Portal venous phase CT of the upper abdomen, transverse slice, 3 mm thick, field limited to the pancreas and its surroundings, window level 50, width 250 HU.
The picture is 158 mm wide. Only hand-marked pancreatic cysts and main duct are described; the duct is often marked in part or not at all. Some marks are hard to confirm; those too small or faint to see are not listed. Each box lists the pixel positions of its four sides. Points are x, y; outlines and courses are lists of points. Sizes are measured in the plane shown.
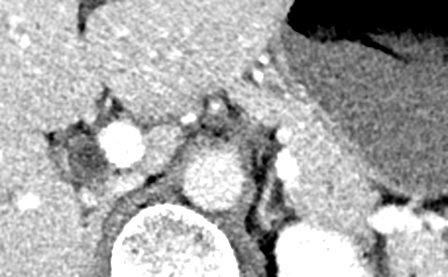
Findings: This slice does not pass through a cyst. The main duct crosses this plane, about 2 mm wide. Main duct at (329, 184).
Conclusion: Main pancreatic duct up to about 2 mm in this view.